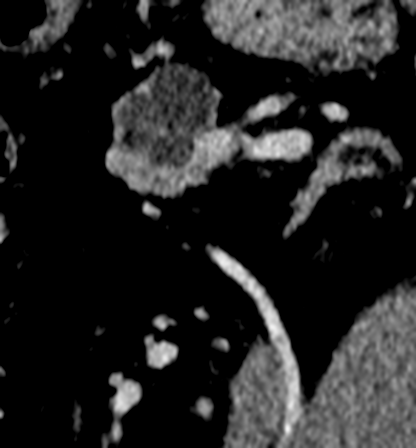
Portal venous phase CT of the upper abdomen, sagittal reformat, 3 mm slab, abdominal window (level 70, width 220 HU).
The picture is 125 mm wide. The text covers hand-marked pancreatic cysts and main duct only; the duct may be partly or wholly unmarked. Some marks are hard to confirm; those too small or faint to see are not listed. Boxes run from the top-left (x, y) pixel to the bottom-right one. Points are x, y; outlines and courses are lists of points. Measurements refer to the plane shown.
Pancreatic cyst, about 3.3 x 2.6 cm in this plane. Its attenuation is about 10 HU. Outline of the cyst: 169,63 184,64 205,75 214,87 217,102 213,112 216,127 207,134 198,135 194,138 192,155 181,167 153,165 145,150 135,153 124,147 122,145 124,128 119,120 120,112 132,95 147,94 157,74.